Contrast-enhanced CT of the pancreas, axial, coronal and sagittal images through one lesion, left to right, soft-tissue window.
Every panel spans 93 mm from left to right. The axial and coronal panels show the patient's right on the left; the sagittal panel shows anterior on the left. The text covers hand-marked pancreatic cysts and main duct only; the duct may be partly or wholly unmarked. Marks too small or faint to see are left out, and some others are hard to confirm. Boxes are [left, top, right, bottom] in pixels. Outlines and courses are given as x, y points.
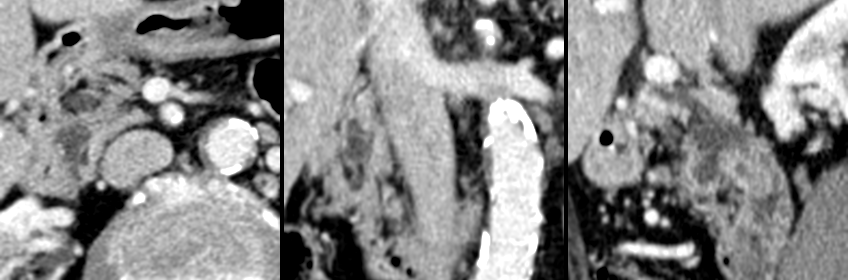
All three panels show a cystic lesion in the pancreas. Dimensions on these planes: 9 (transverse) x 16 (AP) x 10 (craniocaudal) mm. Its volume is about 0.79 mL. One further cystic lesion is also in view. The attenuation of the central lesion is about 15 HU; the surrounding tissue measures about 80 HU. The edge of the cyst on the axial panel runs through 74,126 79,126 84,131 85,156 81,169 78,172 72,173 67,170 64,161 64,148 58,134 61,130. Outline of the cyst on the coronal panel: 354,134 367,135 369,143 368,158 357,163 351,162 345,151. The edge of the cyst on the sagittal panel runs through 704,124 734,125 741,132 741,141 737,146 729,147 722,153 705,153 694,142 694,138 699,128.